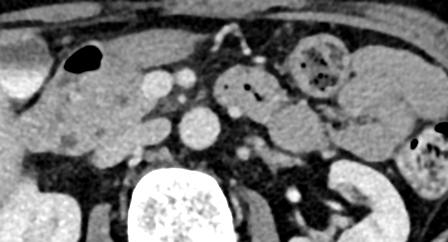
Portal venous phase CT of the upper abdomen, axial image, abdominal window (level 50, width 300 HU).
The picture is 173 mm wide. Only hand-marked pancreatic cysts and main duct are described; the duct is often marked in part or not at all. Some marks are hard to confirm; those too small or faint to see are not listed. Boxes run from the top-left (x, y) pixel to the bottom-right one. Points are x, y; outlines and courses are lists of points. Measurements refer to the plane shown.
- Cysts: Pancreatic cystic lesion, about 4 mm in this plane.
- Position: Cyst: (121, 100).
- Impression: Pancreatic cystic lesion.